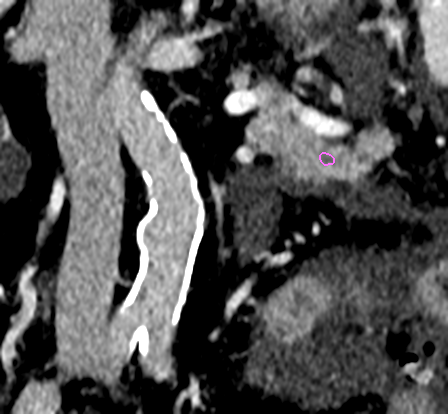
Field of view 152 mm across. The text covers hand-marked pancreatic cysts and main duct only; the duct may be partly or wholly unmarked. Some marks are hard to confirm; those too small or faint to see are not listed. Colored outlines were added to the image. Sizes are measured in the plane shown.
Contrast-enhanced CT of the pancreas, coronal reconstruction, 2 mm thick, field of view limited to the pancreatic region, window level 70, width 220 HU.
- Outlines: The structure outlined in pink is the main pancreatic duct.
- Cysts: No pancreatic cyst is seen on this plane.
- Main duct: The main pancreatic duct is cut across, about 3 mm in caliber.
- Impression: Main duct up to about 3 mm wide where seen.